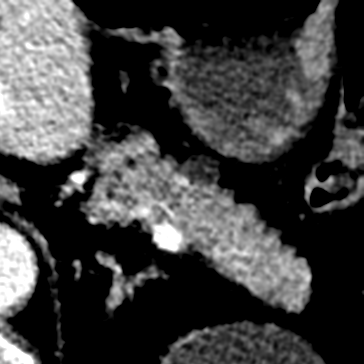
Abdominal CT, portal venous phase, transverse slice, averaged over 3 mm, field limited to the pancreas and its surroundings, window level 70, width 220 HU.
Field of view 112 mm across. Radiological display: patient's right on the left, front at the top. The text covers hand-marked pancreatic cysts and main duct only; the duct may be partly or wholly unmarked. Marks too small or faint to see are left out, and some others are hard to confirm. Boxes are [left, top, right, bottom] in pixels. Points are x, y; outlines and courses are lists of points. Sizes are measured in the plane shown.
Description: This slice shows a cyst in the pancreas, about 12 x 9 mm. Its attenuation is about 0 HU. It lies about 6 mm from the main duct. The main duct crosses this plane, about 2 mm wide. The edge of the cyst runs through 198,155 215,159 218,162 219,176 209,185 192,183 184,174 184,166 187,160. Position of the main duct: (165, 187).
Conclusion: Pancreatic cyst. Main pancreatic duct up to about 2 mm in this view.